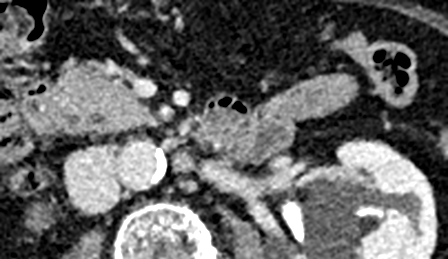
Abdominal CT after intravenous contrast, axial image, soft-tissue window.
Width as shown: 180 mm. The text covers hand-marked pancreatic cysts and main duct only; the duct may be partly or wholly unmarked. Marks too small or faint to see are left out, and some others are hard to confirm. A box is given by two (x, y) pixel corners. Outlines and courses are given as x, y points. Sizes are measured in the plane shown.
- Cysts: This slice does not pass through a cyst.
- Main duct: The main pancreatic duct is cut across, about 4 mm in caliber.
- Position: Position of the main duct: (96, 118).
- Impression: Main duct up to about 4 mm wide where seen.